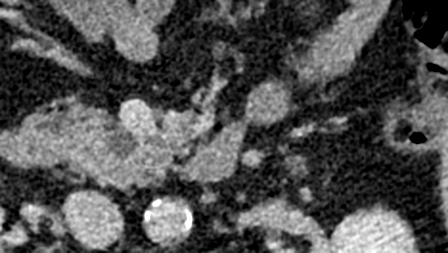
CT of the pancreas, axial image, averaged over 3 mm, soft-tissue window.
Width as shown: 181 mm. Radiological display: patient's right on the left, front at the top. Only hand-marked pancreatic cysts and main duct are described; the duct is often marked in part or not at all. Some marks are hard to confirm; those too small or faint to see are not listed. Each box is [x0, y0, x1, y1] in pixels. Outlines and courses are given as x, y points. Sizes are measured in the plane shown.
Findings: A cystic lesion is seen in the pancreas; it measures about 18 by 11 mm here. It measures about 10 HU. The edge of the cyst runs through 110,117 116,119 122,127 127,129 131,133 137,144 134,151 125,157 117,155 108,148 109,140 104,129 104,123 106,119.
Summary: 18 mm cystic lesion in the pancreas.